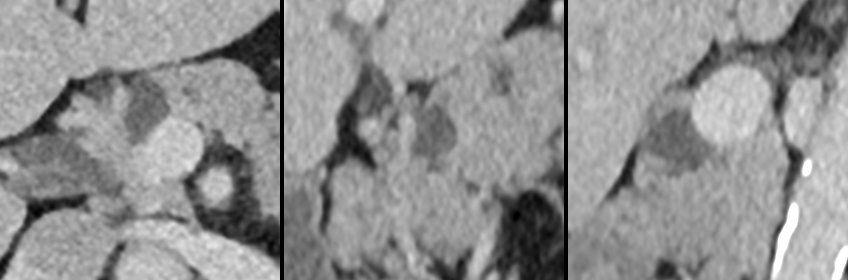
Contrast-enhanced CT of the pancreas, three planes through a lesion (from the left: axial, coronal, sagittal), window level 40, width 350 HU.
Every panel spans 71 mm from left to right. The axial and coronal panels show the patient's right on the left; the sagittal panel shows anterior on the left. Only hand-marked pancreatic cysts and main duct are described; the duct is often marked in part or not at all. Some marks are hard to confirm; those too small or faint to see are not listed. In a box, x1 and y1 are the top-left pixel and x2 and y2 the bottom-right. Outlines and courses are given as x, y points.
Pancreatic cyst, seen in three planes. On these planes it measures about 12 mm transverse, 18 mm anteroposterior and 15 mm craniocaudal. Its attenuation is about 10 HU. The main pancreatic duct is visible on the axial and sagittal panels, about 3 mm in diameter. The edge of the cyst on the axial panel runs through 143,75 152,77 158,83 166,95 169,108 163,120 146,138 137,144 131,144 127,139 124,127 124,112 129,98 130,86 138,77. The edge of the cyst on the coronal panel runs through 433,104 441,108 455,124 456,141 451,149 444,151 436,159 430,161 422,156 413,154 410,149 410,143 415,131 416,113. The edge of the cyst on the sagittal panel runs through 676,109 688,110 692,123 710,145 711,150 708,157 701,162 687,161 669,164 659,156 652,154 642,145 642,140 651,123 662,119 669,112.